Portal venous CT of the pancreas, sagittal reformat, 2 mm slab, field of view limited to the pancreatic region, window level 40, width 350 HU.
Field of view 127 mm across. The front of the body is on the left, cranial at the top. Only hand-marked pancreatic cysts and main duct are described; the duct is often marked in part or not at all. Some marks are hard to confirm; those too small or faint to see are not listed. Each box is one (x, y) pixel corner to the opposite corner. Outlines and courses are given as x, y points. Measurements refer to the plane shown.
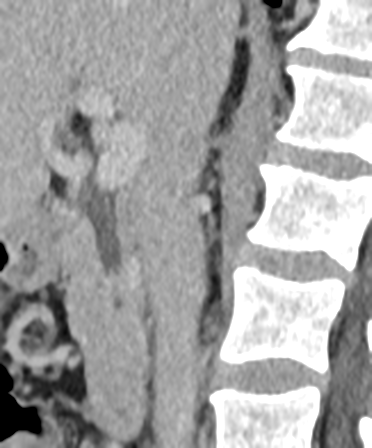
{"main duct": "The main pancreatic duct is cut across, about 3 mm wide.", "position": "Position of the main duct: (117, 301).", "impression": "Main pancreatic duct up to about 3 mm in this view."}